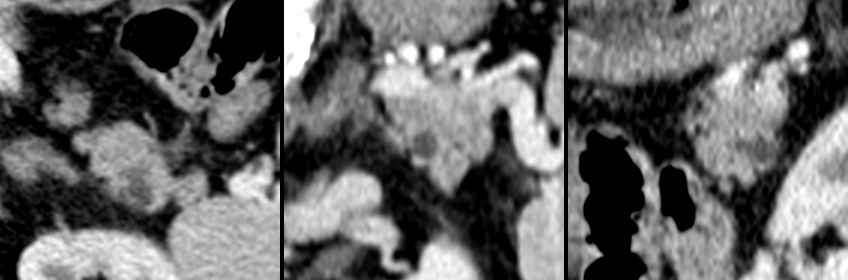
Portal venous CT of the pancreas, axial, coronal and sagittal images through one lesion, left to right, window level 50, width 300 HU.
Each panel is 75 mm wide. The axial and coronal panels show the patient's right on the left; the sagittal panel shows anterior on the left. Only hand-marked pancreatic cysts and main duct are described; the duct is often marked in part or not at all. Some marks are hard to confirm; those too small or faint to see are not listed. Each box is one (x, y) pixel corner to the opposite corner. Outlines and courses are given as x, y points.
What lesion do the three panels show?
Pancreatic cystic lesion, seen in three planes. On these planes it measures about 9 mm transverse, 11 mm anteroposterior and 8 mm craniocaudal. The edge of the cyst on the axial panel runs through 137,165 145,170 145,180 151,188 150,202 146,205 141,205 132,196 128,189 127,180 119,174. Outline of the cyst on the coronal panel: 427,130 434,134 436,145 432,156 425,160 416,152 413,142 417,134. Outline of the cyst on the sagittal panel: 738,135 746,140 750,140 755,135 760,135 773,148 773,155 765,162 754,165 745,153 736,152 732,149.